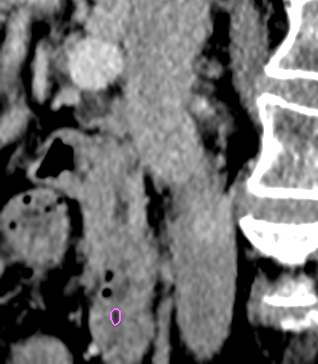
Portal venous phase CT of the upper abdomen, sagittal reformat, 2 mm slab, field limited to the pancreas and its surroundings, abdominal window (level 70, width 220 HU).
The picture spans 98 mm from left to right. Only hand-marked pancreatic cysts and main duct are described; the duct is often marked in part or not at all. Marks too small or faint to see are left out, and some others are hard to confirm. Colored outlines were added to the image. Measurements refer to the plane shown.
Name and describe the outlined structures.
The pink outline marks a pancreatic cyst. A cystic lesion is seen in the pancreas; it measures about 4 mm here.